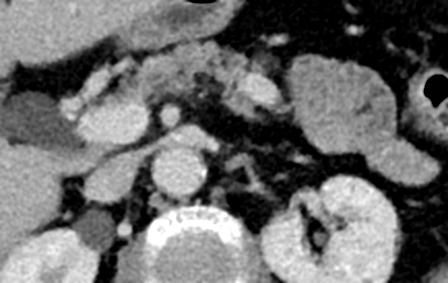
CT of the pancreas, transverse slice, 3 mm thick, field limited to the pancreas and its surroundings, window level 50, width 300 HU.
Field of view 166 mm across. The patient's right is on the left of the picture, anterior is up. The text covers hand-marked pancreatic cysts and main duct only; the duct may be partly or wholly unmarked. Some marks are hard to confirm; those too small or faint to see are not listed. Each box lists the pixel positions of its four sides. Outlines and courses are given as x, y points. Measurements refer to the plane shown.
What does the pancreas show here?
This slice does not pass through a cyst. The main duct crosses this plane, about 3 mm wide. Position of the main duct: (157, 76).